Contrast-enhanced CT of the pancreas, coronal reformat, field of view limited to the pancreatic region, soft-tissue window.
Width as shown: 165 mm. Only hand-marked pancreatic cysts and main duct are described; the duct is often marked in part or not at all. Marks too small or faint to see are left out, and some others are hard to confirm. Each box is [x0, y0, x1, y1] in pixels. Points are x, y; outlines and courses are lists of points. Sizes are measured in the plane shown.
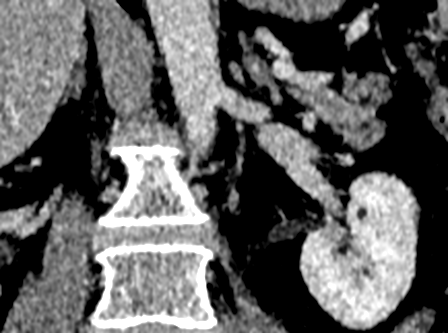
FINDINGS: This plane shows a cyst in the pancreas, about 4 mm. Cyst at (365, 124).
Summary: Cyst in the pancreas.